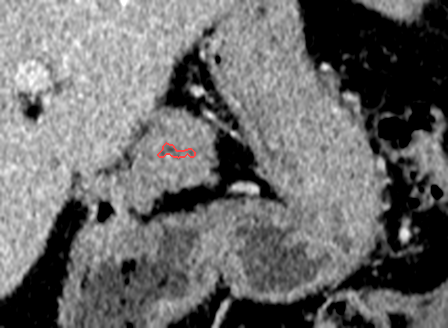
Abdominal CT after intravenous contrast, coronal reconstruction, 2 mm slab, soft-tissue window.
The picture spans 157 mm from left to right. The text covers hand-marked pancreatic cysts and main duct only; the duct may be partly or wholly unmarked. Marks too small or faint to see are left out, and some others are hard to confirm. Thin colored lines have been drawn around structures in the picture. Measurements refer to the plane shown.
The structure outlined in red is the main pancreatic duct. This plane does not pass through a cyst. The main duct can be followed for about 12 mm on this plane, about 2 mm wide.